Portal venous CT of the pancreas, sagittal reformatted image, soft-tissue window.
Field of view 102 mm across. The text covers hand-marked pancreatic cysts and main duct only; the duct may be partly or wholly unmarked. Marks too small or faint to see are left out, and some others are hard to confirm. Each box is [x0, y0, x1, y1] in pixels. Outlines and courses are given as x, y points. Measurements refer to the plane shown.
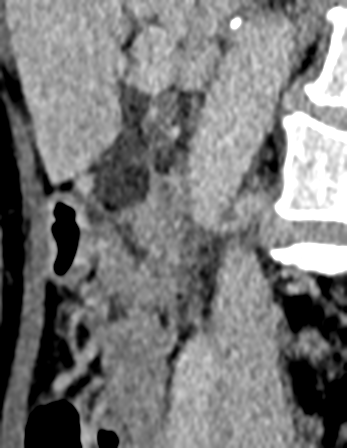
This plane shows four cystic areas. From left to right on the picture: The first measures about 5 mm. The second measures about 39 x 17 mm. The third measures about 4 mm. The fourth is about 10 x 7 mm. The second, third and fourth are parts of one lesion that join on other planes. Position of the first area: [89, 208, 100, 223]. The edge of the second area runs through 135,102 139,102 143,106 140,128 148,137 145,150 148,186 147,193 141,202 115,213 116,218 127,225 118,233 114,229 109,215 99,206 93,195 95,180 91,164 99,159 121,136. Position of the third area: (129, 244). Outline of the fourth area: 165,145 175,146 182,151 179,160 168,171 162,173 155,168 151,160 155,151.